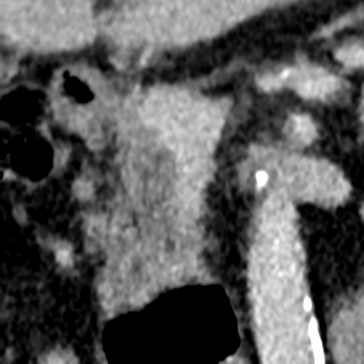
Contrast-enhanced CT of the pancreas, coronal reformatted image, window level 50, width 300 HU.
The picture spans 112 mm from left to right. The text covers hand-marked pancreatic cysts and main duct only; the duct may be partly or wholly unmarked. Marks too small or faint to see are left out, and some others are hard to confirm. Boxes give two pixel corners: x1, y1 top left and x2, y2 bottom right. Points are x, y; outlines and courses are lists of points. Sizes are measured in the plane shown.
FINDINGS: This plane shows a cyst in the pancreas, about 5 mm. Position of the cyst: (169, 245).
Conclusion: 5 mm cyst in the pancreas.